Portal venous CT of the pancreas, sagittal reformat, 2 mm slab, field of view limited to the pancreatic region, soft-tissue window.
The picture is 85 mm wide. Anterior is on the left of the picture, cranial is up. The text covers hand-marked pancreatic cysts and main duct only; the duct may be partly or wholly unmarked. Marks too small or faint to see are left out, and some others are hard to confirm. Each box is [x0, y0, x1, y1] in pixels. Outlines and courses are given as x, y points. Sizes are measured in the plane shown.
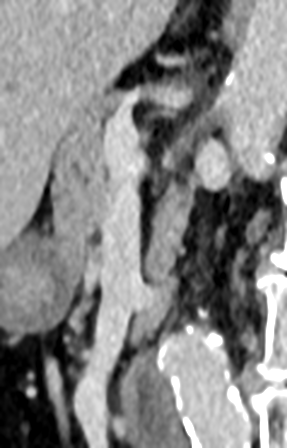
- Cysts: This plane does not pass through a cyst.
- Main duct: The main pancreatic duct is cut across, about 3 mm in diameter.
- Position: Main duct at (75, 165).
- Impression: Main pancreatic duct up to about 3 mm in this view.